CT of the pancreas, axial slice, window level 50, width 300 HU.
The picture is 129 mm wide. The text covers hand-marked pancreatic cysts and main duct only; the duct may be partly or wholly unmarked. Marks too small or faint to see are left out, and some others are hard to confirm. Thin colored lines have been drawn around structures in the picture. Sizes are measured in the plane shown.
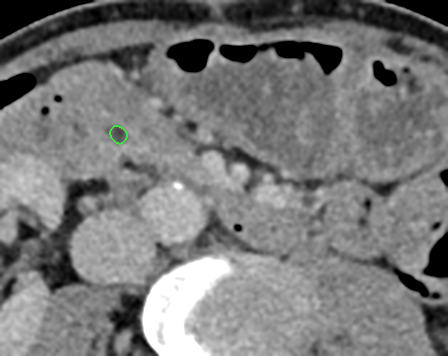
{"outlines": "The structure outlined in green is a cystic lesion of the pancreas.", "cysts": "This slice shows a cystic lesion in the pancreas, about 5 mm.", "impression": "Cystic lesion in the pancreas."}